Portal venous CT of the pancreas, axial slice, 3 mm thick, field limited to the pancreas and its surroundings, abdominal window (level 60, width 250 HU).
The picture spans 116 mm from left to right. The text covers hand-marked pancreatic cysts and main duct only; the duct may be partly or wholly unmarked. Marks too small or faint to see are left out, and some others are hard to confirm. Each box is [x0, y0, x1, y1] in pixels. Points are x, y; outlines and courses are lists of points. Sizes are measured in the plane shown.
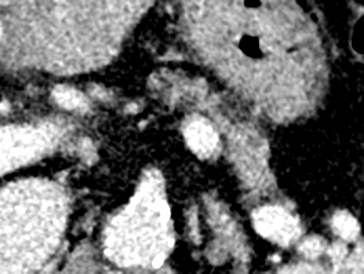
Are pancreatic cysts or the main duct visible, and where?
A cystic lesion is seen in the pancreas; it measures about 12 x 9 mm here. Its attenuation is about 10 HU. Position of the cyst: [219, 90, 252, 123].